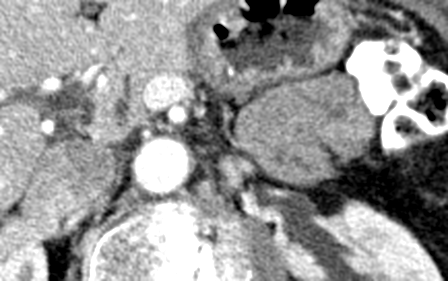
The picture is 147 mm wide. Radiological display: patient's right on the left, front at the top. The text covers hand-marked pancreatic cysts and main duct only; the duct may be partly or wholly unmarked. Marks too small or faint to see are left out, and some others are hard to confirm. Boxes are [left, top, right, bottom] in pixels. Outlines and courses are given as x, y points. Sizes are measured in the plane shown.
CT of the pancreas, transverse slice, 3 mm thick, abdominal window (level 50, width 300 HU).
Description: This slice does not pass through a cyst. The main pancreatic duct is cut across, about 4 mm wide. Main duct: (120, 106).
IMPRESSION: Main pancreatic duct up to about 4 mm in this view.